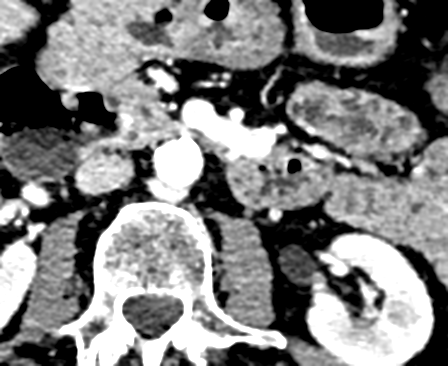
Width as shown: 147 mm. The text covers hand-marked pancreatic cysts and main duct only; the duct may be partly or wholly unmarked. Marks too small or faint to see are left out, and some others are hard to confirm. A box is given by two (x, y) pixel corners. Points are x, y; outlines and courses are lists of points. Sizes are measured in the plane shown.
Portal venous CT of the pancreas, transverse slice, window level 50, width 250 HU.
- Cysts: A cyst is seen in the pancreas; it measures about 4 mm here.
- Position: Cyst: (146, 112).
- Impression: Pancreatic cyst.